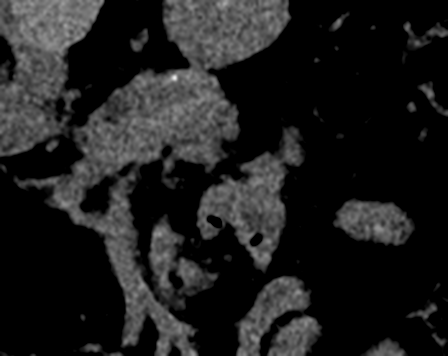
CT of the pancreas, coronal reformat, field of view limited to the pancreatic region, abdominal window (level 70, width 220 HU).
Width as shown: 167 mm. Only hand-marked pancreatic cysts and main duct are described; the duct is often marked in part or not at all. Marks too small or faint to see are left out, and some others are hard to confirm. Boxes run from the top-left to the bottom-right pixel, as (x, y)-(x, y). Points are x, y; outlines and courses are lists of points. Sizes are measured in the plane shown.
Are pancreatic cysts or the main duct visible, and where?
Pancreatic cyst, about 11 by 9 mm in this plane. It measures about 5 HU. Cyst at (101, 98)-(127, 123).